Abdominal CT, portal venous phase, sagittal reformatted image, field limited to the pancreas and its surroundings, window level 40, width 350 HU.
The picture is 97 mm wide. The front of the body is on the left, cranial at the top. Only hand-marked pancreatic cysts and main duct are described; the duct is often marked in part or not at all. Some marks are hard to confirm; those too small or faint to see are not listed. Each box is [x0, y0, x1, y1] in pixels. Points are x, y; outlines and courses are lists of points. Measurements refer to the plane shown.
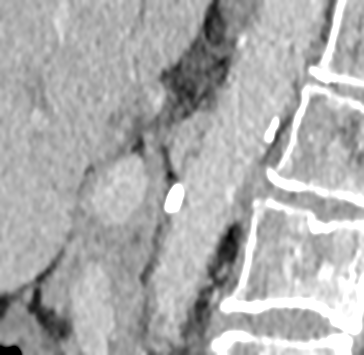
A cyst is seen in the pancreas; it measures about 5 mm here. The main pancreatic duct is cut across, about 2 mm wide. Cyst at (136, 238). Main duct at (76, 261).